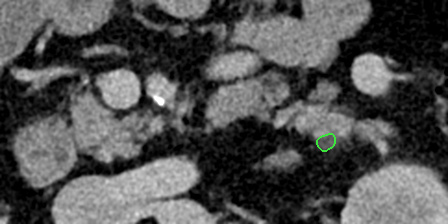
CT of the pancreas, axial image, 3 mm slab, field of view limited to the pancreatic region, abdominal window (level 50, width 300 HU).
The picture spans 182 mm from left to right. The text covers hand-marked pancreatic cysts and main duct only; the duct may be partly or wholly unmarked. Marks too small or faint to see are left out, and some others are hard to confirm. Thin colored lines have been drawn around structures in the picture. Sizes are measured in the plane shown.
The structure outlined in green is a cystic lesion of the pancreas. A cystic lesion is seen in the pancreas; it measures about 7 x 6 mm here.